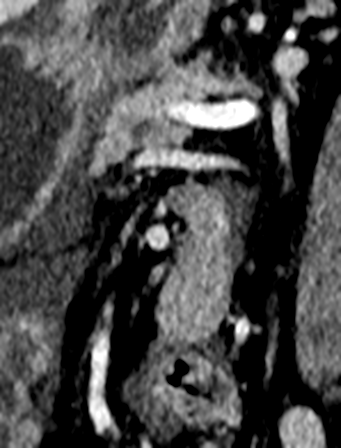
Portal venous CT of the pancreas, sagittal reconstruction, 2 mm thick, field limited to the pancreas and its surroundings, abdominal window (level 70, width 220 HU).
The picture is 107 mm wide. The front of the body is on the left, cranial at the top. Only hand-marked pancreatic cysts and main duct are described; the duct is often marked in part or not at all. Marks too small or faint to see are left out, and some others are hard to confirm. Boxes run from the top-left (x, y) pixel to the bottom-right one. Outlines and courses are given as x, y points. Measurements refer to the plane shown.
Pancreatic cystic lesion, about 7 x 4 mm in this plane. The main pancreatic duct is cut across, about 2 mm in caliber. Cyst: (132, 121) to (153, 137). Main duct: (127, 119).